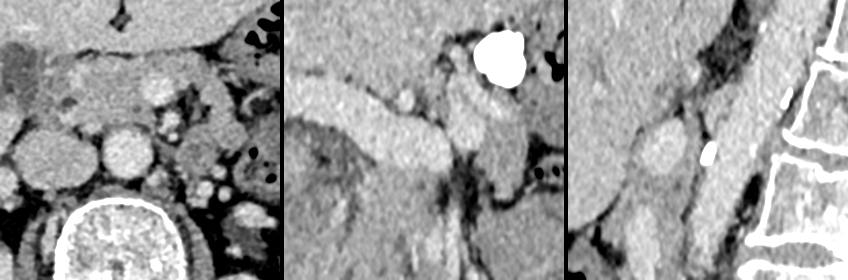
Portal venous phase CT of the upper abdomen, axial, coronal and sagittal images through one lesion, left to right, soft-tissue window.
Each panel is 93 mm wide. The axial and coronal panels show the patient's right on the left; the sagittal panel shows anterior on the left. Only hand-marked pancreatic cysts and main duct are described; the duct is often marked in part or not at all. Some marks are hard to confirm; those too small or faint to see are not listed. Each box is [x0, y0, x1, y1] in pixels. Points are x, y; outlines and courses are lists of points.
- Lesion: Pancreatic cystic lesion, seen in three planes. On these planes it measures about 3 mm transverse, 3 mm anteroposterior and 4 mm craniocaudal. One further cystic lesion is also in view.
- Main duct: The main pancreatic duct is visible on the axial and sagittal panels, about 2 mm in caliber.
- Position: Cyst on the axial panel at (136, 109). Position of the cyst on the coronal panel: (421, 186). Position of the cyst on the sagittal panel: (677, 186).
- Impression: Pancreatic cystic lesion, up to 4 mm.